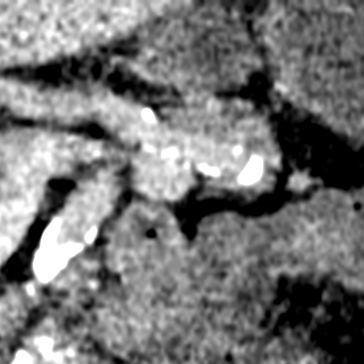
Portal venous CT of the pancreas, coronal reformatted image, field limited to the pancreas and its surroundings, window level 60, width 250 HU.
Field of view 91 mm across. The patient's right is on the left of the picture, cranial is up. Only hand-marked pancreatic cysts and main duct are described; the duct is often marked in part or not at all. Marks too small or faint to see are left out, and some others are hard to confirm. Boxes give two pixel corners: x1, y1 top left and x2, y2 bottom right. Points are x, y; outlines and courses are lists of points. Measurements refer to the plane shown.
The main pancreatic duct is cut across, about 3 mm in caliber. Main duct: (254, 143).